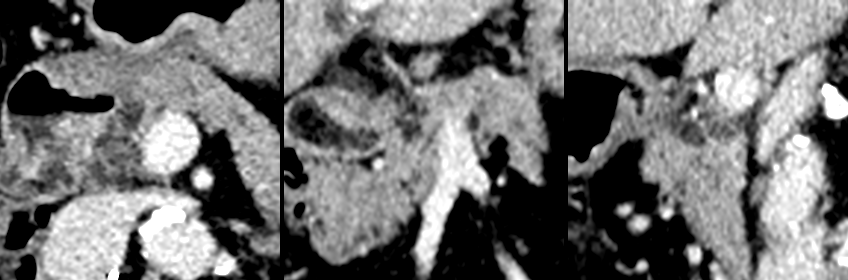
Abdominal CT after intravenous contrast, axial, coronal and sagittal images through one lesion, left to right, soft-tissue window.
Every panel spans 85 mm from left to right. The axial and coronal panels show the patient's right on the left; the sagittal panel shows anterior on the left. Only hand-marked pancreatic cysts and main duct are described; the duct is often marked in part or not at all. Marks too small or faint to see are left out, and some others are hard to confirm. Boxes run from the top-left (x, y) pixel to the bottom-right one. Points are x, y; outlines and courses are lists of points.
- Lesion: The three planes cross in a pancreatic cyst. Here it spans about 7 mm from side to side, 12 mm from front to back and 11 mm from top to bottom. Measured obliquely, it reaches about 14 mm.
- Main duct: The main pancreatic duct is visible on the axial, coronal and sagittal panels, about 3 mm in diameter.
- Position: Position of the cyst on the axial panel: (118, 103) to (140, 127). Cyst on the coronal panel at (397, 115) to (420, 141). The edge of the cyst on the sagittal panel runs through 673,110 677,110 685,118 691,120 696,129 702,134 704,141 700,146 695,147 674,133 666,117 667,113.
- Impression: 14 mm cyst in the pancreas.